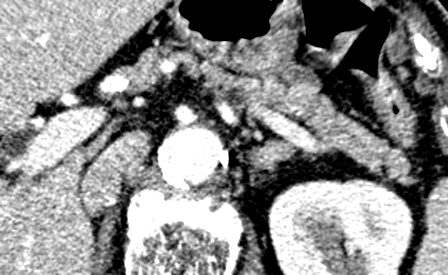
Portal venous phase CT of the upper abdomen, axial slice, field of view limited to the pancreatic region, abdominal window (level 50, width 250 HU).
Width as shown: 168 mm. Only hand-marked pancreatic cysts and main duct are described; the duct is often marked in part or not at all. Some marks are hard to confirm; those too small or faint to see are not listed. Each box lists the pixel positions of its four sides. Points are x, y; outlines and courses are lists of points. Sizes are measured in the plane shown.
The main pancreatic duct runs in this plane for about 9 mm, about 2 mm in diameter. The main duct runs through (339, 127) (352, 136).